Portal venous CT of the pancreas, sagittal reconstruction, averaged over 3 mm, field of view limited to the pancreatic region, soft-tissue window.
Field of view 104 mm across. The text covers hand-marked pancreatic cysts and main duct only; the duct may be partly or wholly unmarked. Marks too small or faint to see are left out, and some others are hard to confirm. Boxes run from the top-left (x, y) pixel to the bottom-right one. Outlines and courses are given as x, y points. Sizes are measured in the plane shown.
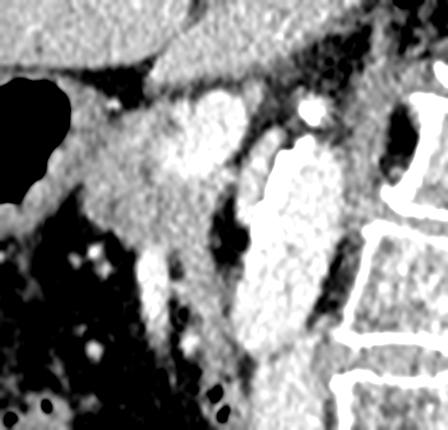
{"main duct": "The main duct crosses this plane, about 3 mm in caliber.", "position": "Position of the main duct: (146, 174).", "impression": "Main duct up to about 3 mm wide where seen."}